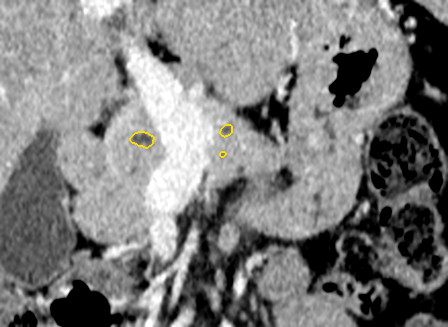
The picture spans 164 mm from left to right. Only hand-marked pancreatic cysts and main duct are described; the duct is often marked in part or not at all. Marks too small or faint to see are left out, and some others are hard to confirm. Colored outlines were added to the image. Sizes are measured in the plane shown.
Portal venous CT of the pancreas, coronal reconstruction, window level 60, width 250 HU.
FINDINGS: The yellow outline marks the main pancreatic duct. The main duct is cut in two separate segments on this plane, 3 to 5 mm in diameter.
Summary: Main duct up to about 5 mm wide where seen.